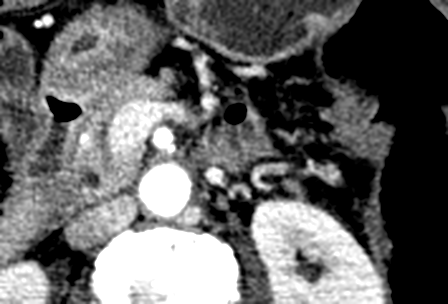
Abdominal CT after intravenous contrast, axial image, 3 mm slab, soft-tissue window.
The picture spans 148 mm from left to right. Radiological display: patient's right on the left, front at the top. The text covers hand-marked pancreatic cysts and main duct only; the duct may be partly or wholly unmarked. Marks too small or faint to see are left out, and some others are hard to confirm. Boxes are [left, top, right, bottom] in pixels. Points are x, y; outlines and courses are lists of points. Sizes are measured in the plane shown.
This slice does not pass through a cyst. The main pancreatic duct runs in this plane for about 12 mm, about 3 mm wide. The main duct runs through 103,151 104,125.